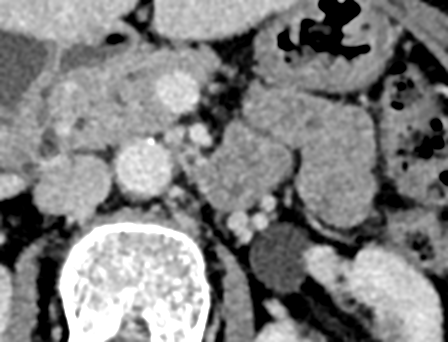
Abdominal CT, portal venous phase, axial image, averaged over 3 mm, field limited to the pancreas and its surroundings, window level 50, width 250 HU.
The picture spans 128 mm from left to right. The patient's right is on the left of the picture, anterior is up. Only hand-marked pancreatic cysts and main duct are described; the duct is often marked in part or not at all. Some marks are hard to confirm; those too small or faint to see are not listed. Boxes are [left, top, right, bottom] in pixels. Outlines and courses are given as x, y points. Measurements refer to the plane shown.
On this image: No pancreatic cyst is seen on this slice. The main duct is cut in two separate segments on this slice, about 3 mm in diameter. First duct segment: (117, 98). Second duct segment: (132, 76).
IMPRESSION: Main pancreatic duct up to about 3 mm in this view.